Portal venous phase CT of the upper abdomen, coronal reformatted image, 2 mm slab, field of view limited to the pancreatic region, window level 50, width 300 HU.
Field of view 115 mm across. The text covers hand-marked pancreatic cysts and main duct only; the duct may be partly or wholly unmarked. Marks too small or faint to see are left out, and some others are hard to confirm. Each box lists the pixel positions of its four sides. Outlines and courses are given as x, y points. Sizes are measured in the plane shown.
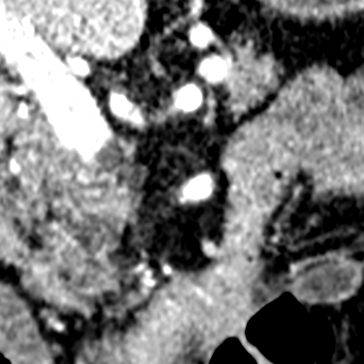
- Cysts: There are two pancreatic cystic lesions in view. From left to right on the picture: The first measures about 11 x 6 mm. The second is about 12 by 10 mm.
- Measurements: The attenuation of the second is about 35 HU; the surrounding tissue measures about 95 HU.
- Position: First cyst at left=68, top=218, right=101, bottom=236. Second cyst at left=95, top=142, right=128, bottom=174.
- Impression: Two cystic lesions of the pancreas on this image.